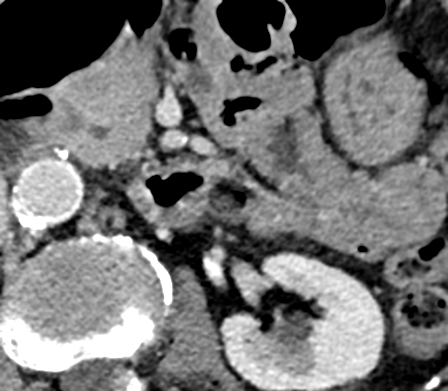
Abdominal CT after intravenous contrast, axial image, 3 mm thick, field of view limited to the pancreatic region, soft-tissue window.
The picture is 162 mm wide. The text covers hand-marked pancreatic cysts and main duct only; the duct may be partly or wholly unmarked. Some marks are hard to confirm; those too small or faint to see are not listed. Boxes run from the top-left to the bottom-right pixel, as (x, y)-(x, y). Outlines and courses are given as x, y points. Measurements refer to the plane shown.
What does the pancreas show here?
A cyst is seen in the pancreas; it measures about 4 mm here. The main pancreatic duct is cut across, about 4 mm in diameter. Cyst: (70, 109). Position of the main duct: (99, 132).